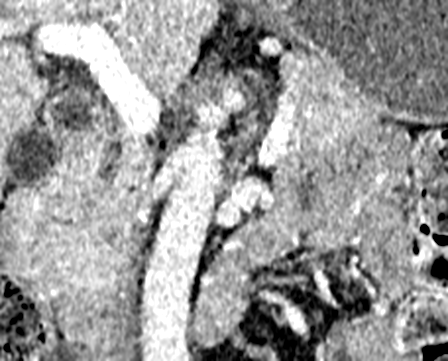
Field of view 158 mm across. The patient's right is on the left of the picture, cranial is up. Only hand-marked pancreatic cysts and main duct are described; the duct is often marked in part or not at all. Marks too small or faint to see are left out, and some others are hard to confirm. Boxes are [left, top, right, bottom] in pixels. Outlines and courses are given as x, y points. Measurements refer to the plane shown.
Portal venous phase CT of the upper abdomen, coronal reformatted image, field limited to the pancreas and its surroundings, soft-tissue window.
No pancreatic cyst is seen on this plane. The main duct crosses this plane, about 3 mm in diameter. Main duct: (324, 98).